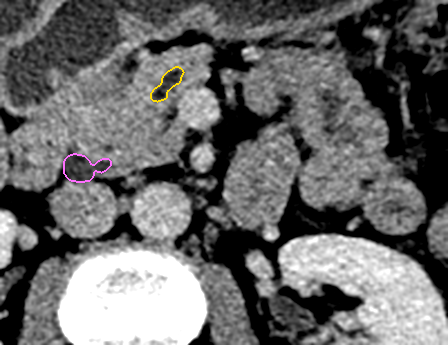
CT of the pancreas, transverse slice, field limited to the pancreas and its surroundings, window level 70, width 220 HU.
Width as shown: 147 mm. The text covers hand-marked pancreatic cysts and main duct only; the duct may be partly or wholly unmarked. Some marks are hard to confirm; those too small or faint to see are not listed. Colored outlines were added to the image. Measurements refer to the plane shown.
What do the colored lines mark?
The structure outlined in pink is a cystic lesion of the pancreas. The yellow outline marks the main pancreatic duct. Pancreatic cyst, about 15 by 9 mm in this plane. Its attenuation is about 15 HU; the surrounding tissue measures about 75 HU. The main duct can be followed for about 14 mm on this slice, about 5 mm in diameter.